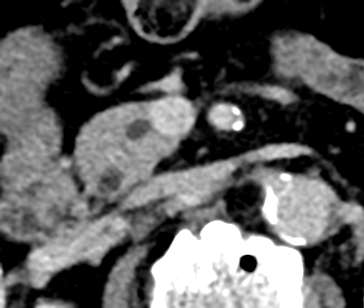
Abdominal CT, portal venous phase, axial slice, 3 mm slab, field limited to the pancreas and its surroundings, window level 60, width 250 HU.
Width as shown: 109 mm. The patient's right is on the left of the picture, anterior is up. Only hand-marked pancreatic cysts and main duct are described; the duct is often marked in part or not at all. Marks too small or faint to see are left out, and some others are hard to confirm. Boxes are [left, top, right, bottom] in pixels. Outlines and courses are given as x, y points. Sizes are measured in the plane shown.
A cyst is seen in the pancreas; it measures about 8 x 5 mm here. Cyst: [125, 119, 150, 139].